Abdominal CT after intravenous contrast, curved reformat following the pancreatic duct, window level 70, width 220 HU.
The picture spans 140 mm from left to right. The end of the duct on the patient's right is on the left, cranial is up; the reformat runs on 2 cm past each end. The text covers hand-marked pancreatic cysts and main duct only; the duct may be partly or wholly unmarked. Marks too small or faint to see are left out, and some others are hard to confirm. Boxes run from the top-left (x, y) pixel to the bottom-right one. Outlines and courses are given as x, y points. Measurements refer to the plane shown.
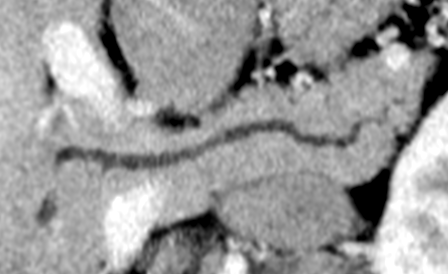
The main pancreatic duct can be followed for about 105 mm in one stretch, and one shorter segment is also cut; it is 2 to 5 mm in caliber. The first duct segment runs through 62,152 126,160 194,153 252,128 315,142 376,120. Position of the second duct segment: (385, 111).